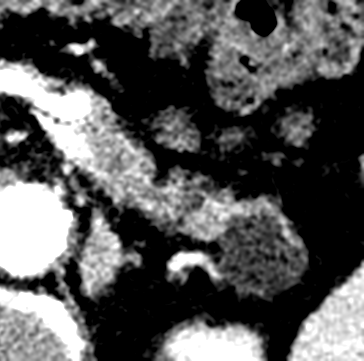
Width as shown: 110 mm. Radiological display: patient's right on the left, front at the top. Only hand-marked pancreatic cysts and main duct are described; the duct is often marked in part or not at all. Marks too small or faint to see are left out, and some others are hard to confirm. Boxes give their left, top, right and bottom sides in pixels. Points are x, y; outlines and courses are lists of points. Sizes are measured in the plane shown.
Portal venous phase CT of the upper abdomen, axial image, 3 mm thick, field limited to the pancreas and its surroundings, abdominal window (level 60, width 250 HU).
There are two pancreatic cysts in view. From left to right on the picture: The first measures about 4 mm. The second is about 27 by 22 mm. The second measures about -5 HU. Position of the first cyst: (197, 201). Second cyst at left=222, top=212, right=302, bottom=294.